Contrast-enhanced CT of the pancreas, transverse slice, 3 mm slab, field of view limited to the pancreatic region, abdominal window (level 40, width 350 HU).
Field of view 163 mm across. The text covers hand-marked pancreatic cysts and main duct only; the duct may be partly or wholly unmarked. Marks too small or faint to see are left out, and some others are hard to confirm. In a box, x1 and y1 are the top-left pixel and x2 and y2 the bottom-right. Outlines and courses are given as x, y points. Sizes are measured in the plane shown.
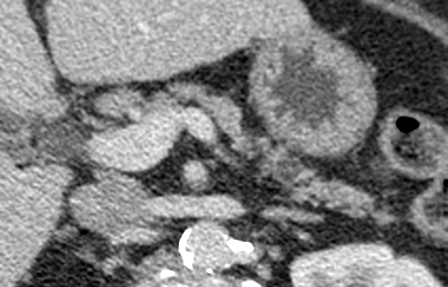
FINDINGS: There is a pancreatic cystic lesion, measuring about 10 mm on this slice. It measures about 15 HU. Cyst at x1=274 y1=156 x2=300 y2=181.
IMPRESSION: Pancreatic cystic lesion.